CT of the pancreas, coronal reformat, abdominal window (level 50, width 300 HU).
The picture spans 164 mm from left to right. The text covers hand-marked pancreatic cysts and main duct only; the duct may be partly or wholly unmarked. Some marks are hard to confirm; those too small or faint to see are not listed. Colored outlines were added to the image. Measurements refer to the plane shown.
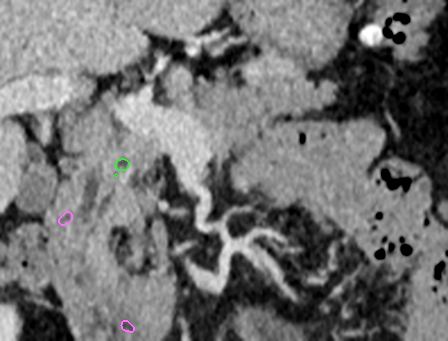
FINDINGS: The structures outlined in pink are cystic lesions of the pancreas. The structure outlined in green is the main pancreatic duct. Two pancreatic cysts are seen on this plane. They are listed from left to right on the picture. The first measures about 5 mm. The second is about 5 mm. The main duct crosses this plane, about 3 mm wide.
IMPRESSION: Two pancreatic cysts in this view. Main pancreatic duct up to about 3 mm in this view.